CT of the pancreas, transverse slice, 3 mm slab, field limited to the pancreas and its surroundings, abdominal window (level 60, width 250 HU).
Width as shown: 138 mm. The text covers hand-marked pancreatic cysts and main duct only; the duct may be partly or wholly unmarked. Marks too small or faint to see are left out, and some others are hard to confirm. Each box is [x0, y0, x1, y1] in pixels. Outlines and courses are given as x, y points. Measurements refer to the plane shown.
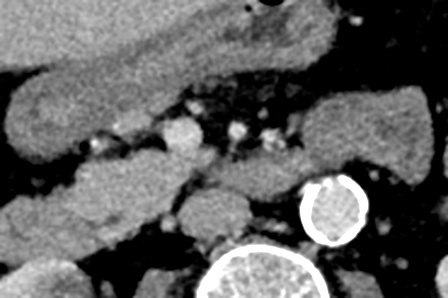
No pancreatic cyst is seen on this slice. The main pancreatic duct is cut across, about 2 mm in caliber. Main duct at (111, 220).